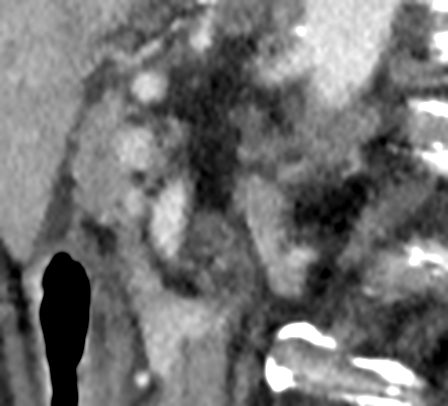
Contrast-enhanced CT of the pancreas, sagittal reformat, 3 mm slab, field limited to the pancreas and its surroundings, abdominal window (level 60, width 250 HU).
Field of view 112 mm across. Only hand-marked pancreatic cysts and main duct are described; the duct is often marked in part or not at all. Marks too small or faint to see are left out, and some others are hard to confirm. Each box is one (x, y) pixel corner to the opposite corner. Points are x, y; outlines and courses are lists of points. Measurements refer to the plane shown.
On this image: No pancreatic cyst is seen on this plane. The main pancreatic duct is cut across, about 2 mm wide. Main duct: (99, 153).
Summary: Main pancreatic duct up to about 2 mm in this view.